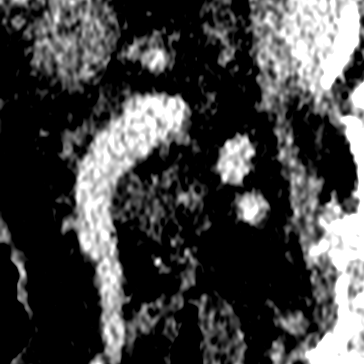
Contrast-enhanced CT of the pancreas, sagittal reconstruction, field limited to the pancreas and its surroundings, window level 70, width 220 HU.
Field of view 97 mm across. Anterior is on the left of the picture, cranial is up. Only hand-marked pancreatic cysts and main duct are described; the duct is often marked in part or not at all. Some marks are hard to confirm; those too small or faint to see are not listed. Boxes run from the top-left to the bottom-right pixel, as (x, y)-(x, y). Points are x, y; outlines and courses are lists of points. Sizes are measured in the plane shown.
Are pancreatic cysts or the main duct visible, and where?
A cystic lesion is seen in the pancreas; it measures about 2.2 x 1.6 cm here. It measures about 0 HU. Cyst: (115, 172)-(194, 236).